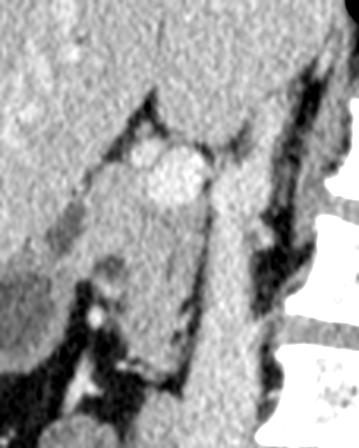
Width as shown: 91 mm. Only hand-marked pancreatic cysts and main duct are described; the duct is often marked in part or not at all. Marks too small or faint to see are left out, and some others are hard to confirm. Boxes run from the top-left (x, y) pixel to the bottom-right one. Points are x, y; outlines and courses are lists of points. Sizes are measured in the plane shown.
Contrast-enhanced CT of the pancreas, sagittal reformatted image, averaged over 2 mm, field limited to the pancreas and its surroundings, soft-tissue window.
Pancreatic cyst, about 10 by 7 mm in this plane. It measures about -5 HU, against about 105 HU in the tissue around it. Outline of the cyst: 109,255 123,260 126,270 124,275 114,281 102,276 90,275 90,267 102,257.